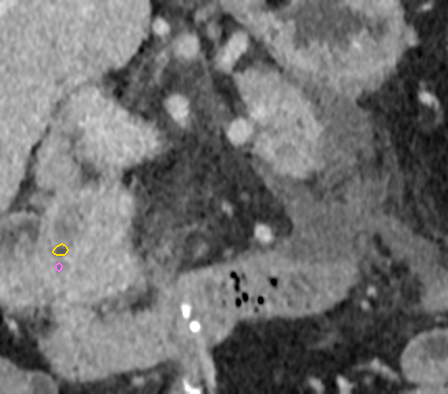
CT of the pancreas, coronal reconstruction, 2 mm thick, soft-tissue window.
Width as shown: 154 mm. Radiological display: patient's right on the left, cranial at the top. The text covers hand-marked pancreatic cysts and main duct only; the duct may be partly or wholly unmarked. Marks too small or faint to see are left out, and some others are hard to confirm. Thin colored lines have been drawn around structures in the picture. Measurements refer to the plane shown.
The structure outlined in yellow is a cystic lesion of the pancreas. The structure outlined in pink is the main pancreatic duct. There is a pancreatic cystic lesion, measuring about 5 mm on this plane.